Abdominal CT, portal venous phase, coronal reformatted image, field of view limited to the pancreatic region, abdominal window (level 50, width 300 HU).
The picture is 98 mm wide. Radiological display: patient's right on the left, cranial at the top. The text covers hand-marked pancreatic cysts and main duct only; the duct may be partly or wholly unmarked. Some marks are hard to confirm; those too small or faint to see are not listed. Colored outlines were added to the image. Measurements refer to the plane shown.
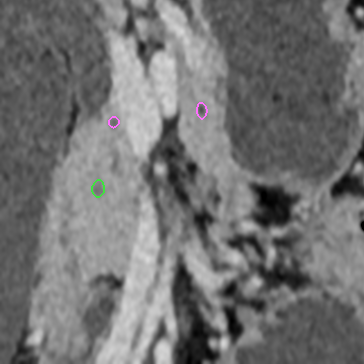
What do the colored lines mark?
The green outline marks a pancreatic cyst. The pink outline marks the main pancreatic duct. This plane shows a cyst in the pancreas, about 4 mm. The main duct is cut in two separate segments on this plane, about 2 mm wide.